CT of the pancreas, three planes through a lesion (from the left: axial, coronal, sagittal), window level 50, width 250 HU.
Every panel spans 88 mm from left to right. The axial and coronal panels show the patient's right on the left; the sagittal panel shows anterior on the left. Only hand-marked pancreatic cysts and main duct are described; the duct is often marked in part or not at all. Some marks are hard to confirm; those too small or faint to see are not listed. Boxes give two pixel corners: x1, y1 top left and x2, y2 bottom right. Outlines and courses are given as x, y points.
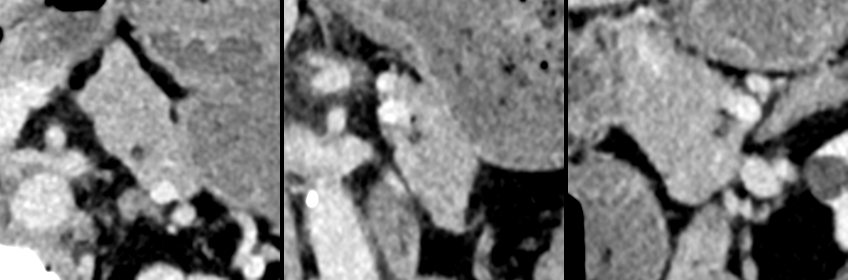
- Lesion: The three planes cross in a pancreatic cyst. Dimensions on these planes: 4 (transverse) x 4 (AP) x 5 (craniocaudal) mm.
- Position: Cyst on the axial panel at (137, 152). Cyst on the coronal panel: x1=408 y1=130 x2=421 y2=145. Position of the cyst on the sagittal panel: x1=714 y1=124 x2=727 y2=140.
- Impression: Pancreatic cyst, up to 5 mm.